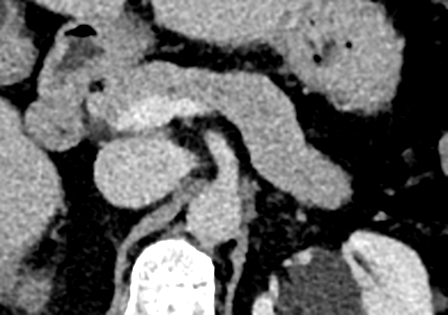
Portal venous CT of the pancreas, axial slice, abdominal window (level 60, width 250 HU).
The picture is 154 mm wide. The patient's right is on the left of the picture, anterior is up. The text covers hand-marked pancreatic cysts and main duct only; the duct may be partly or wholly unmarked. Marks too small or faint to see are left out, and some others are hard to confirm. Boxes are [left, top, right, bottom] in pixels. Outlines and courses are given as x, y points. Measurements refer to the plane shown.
FINDINGS: Pancreatic cystic lesion, about 3 mm in this plane. Cyst at (171, 89).
Impression: Pancreatic cystic lesion.